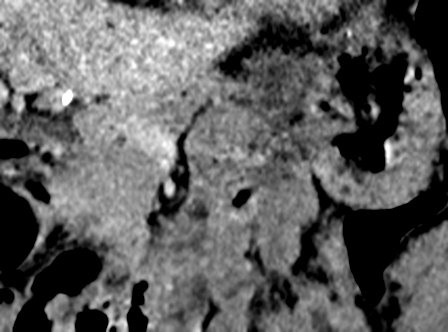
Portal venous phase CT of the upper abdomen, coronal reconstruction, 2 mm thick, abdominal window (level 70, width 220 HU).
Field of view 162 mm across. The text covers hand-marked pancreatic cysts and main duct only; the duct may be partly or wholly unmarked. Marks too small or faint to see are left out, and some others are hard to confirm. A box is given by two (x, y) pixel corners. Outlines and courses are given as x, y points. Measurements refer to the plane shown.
FINDINGS: The main pancreatic duct meets this plane in two places, about 3 mm in caliber. First duct segment at (121, 138). Position of the second duct segment: (184, 93).
Impression: Main pancreatic duct up to about 3 mm in this view.